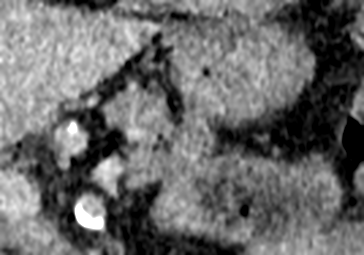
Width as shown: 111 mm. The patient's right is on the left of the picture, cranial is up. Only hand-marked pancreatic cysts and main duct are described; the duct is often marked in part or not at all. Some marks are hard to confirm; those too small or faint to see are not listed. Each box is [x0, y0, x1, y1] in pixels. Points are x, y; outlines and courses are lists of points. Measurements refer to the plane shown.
Contrast-enhanced CT of the pancreas, coronal reconstruction, window level 50, width 250 HU.
A cystic lesion is seen in the pancreas; it measures about 7 by 5 mm here. Position of the cyst: [154, 136, 170, 155].